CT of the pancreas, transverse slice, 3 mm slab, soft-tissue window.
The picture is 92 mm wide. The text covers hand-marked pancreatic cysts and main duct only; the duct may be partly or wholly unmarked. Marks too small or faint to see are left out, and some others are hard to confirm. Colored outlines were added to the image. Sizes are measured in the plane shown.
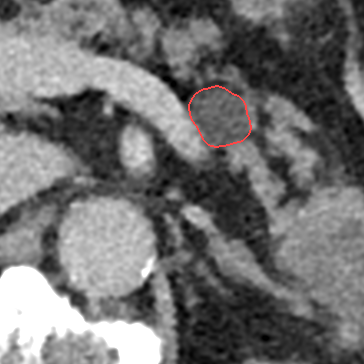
- Outlines: The structure outlined in red is a cystic lesion of the pancreas.
- Cysts: This slice shows a cyst in the pancreas, about 1.7 x 1.4 cm.
- Measurements: Its attenuation is about 5 HU.
- Impression: Cyst in the pancreas.